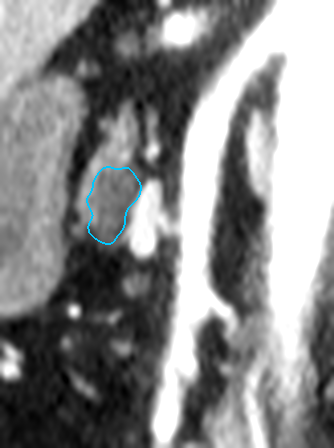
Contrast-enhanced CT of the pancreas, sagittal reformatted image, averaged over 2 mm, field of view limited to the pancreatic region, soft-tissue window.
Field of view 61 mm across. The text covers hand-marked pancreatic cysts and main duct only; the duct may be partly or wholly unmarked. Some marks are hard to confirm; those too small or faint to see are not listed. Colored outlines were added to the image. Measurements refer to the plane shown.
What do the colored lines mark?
The blue outline marks a pancreatic cyst. A cystic lesion is seen in the pancreas; it measures about 14 x 8 mm here. Its attenuation is about 25 HU.